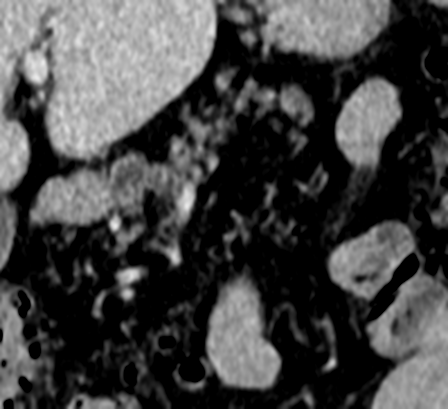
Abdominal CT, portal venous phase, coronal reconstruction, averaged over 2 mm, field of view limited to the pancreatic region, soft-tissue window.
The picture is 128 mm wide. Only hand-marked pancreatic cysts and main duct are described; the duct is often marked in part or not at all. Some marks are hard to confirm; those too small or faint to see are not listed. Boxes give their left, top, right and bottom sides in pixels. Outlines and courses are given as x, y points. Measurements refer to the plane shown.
Description: Two pancreatic cystic lesions are seen on this plane. From left to right on the picture: The first is about 15 by 7 mm. The second is about 3 mm. Outline of the first cyst: (130, 164) (140, 165) (144, 178) (147, 181) (156, 181) (165, 186) (165, 193) (160, 195) (151, 188) (117, 183) (116, 177) (118, 170). Second cyst at (300, 102).
Impression: Two cystic lesions of the pancreas on this image.